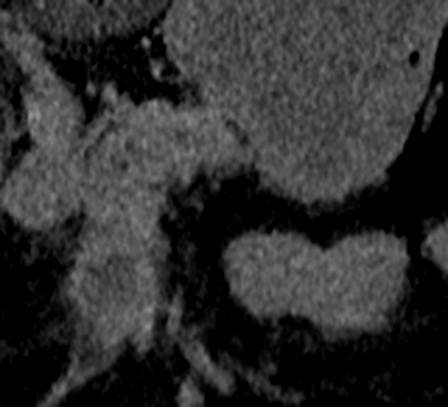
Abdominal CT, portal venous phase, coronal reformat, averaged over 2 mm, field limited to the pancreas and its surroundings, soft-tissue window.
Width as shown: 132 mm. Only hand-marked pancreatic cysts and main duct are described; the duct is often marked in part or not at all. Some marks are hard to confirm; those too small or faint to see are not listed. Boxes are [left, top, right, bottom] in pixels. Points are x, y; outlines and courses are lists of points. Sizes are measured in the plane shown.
- Cysts: This plane shows a cyst in the pancreas, about 20 x 15 mm.
- Measurements: It measures about 5 HU, against about 20 HU in the tissue around it.
- Position: Outline of the cyst: 113,250 131,255 136,259 138,275 135,284 137,293 133,297 116,304 98,307 86,300 79,291 79,285 85,268 89,265 99,266 103,264.
- Impression: Pancreatic cyst.